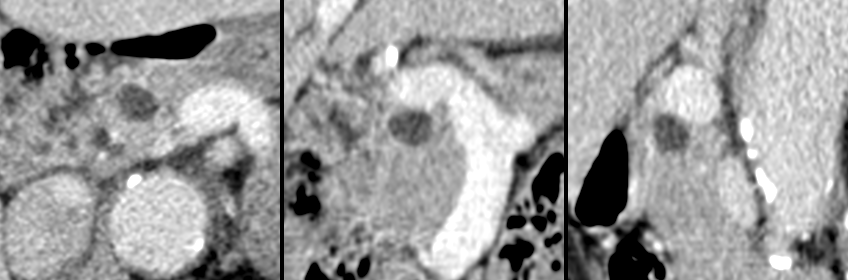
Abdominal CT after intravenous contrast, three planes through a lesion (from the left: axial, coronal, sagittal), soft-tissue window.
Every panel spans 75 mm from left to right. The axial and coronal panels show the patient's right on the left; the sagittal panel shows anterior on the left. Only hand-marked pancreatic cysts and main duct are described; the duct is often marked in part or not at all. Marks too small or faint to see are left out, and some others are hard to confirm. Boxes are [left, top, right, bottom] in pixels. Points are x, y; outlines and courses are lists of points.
FINDINGS: All three panels show a cystic lesion in the pancreas. On these planes it measures about 12 mm transverse, 10 mm anteroposterior and 11 mm craniocaudal. Part of it lies outside these three planes; its longest dimension is about 16 mm. Its attenuation is about 10 HU. The main pancreatic duct is visible on the coronal panel, about 2 mm wide. Cyst on the axial panel: [118, 84, 156, 120]. Cyst on the coronal panel: [388, 112, 430, 148]. Cyst on the sagittal panel: [653, 115, 689, 155].
Conclusion: 16 mm cystic lesion in the pancreas.